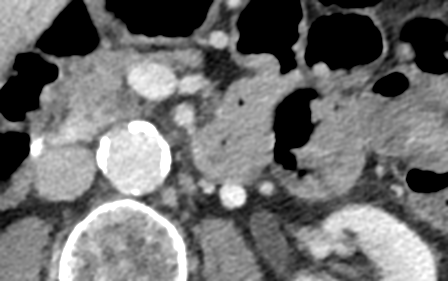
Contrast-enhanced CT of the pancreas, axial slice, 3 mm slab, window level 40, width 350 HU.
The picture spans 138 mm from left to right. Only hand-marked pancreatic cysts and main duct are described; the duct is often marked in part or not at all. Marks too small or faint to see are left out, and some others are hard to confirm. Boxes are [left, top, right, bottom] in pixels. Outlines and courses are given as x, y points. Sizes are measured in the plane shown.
Description: Pancreatic cyst, about 9 by 6 mm in this plane. Cyst: [108, 93, 132, 112].
IMPRESSION: Cyst in the pancreas.